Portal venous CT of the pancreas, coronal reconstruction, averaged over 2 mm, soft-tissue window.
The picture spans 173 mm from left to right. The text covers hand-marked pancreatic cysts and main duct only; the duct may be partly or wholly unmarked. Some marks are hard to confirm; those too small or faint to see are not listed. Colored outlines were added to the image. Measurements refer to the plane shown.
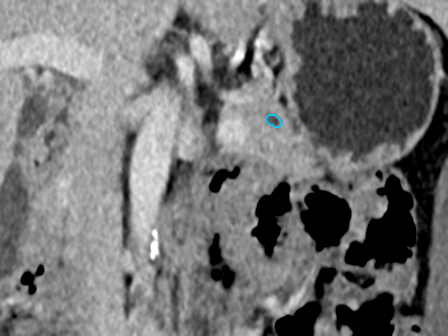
Findings: The structure outlined in blue is the main pancreatic duct. No pancreatic cyst is seen on this plane. The main duct crosses this plane, about 3 mm wide.
IMPRESSION: Main duct up to about 3 mm wide where seen.